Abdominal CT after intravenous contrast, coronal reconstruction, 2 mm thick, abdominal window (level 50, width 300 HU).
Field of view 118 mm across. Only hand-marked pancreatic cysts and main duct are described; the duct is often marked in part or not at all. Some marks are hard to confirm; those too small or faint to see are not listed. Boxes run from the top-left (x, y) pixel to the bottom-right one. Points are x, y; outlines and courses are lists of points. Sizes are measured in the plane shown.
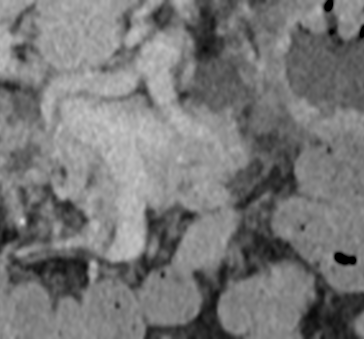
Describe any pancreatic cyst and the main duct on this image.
This plane shows a cystic lesion in the pancreas, about 1.7 x 1.5 cm. It measures about 10 HU, against about 30 HU in the tissue around it. The main duct is cut in two separate segments on this plane, about 3 mm in diameter. Position of the cyst: (197, 59) to (242, 107). First duct segment at (93, 169). Second duct segment: (191, 163).